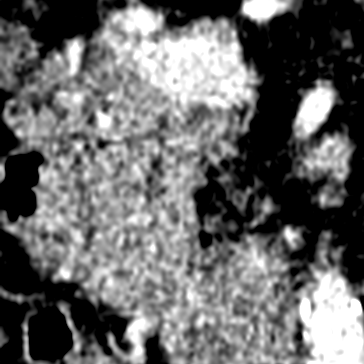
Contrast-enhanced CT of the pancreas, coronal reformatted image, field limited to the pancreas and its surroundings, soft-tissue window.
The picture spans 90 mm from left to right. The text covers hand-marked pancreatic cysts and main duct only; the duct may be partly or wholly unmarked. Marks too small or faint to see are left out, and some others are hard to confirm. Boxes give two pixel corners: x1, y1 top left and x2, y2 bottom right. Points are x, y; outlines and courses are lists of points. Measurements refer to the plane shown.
This plane shows a cystic lesion in the pancreas, about 3 mm. Cyst: (163, 121).